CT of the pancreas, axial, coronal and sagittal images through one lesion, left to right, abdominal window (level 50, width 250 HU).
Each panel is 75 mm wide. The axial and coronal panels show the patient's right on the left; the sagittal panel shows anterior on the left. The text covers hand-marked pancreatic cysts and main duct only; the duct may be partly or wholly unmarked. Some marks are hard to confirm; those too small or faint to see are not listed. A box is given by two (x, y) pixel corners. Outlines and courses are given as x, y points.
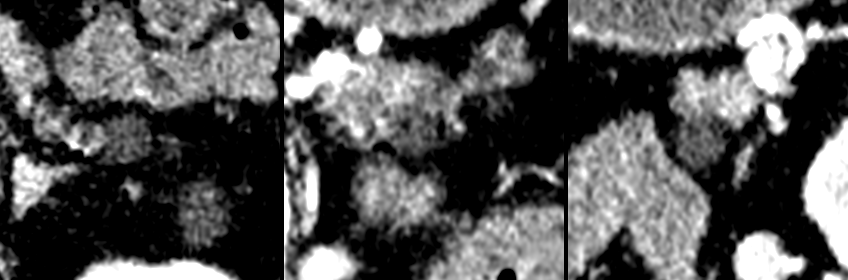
- Lesion: The three planes cross in a pancreatic cyst. Here it spans about 13 mm from side to side, 16 mm from front to back and 17 mm from top to bottom. The panels also cut one other cyst.
- Measurements: The central lesion measures about 5 HU.
- Position: Outline of the cyst on the axial panel: (130, 112) (138, 113) (144, 117) (150, 133) (152, 149) (145, 156) (128, 163) (118, 163) (113, 159) (106, 147) (106, 136) (103, 126) (111, 114). Outline of the cyst on the coronal panel: (420, 102) (423, 108) (433, 115) (437, 121) (435, 131) (438, 138) (438, 146) (420, 163) (410, 164) (396, 156) (390, 142) (392, 131) (389, 122) (405, 108) (413, 107). Outline of the cyst on the sagittal panel: (707, 116) (713, 116) (717, 120) (718, 128) (728, 140) (721, 155) (719, 165) (705, 178) (696, 171) (687, 159) (677, 153) (676, 146) (671, 140) (670, 135) (673, 131) (682, 127) (695, 125).
- Impression: Pancreatic cyst, up to 17 mm.